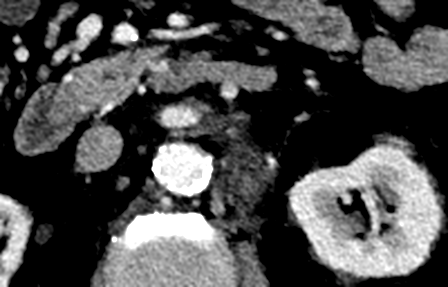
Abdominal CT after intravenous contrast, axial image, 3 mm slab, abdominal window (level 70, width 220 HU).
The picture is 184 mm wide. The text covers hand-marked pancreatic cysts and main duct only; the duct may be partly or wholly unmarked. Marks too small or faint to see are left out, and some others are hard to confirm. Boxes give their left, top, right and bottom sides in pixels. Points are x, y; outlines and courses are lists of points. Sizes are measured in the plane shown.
Description: There is a pancreatic cystic lesion, measuring about 6 x 3 mm on this slice. Cyst: left=102, top=72, right=114, bottom=79.
Impression: Pancreatic cystic lesion.